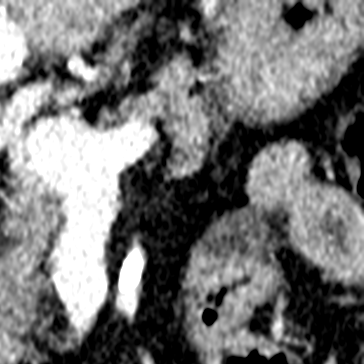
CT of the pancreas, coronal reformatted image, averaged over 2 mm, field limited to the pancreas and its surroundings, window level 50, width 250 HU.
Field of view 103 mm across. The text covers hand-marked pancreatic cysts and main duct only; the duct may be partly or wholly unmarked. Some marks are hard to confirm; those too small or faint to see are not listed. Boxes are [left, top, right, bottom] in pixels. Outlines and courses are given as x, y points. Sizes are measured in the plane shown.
On this image: There are two pancreatic cysts in view. They are listed from left to right on the picture. The first measures about 4 mm. The second measures about 6 by 5 mm. The main duct crosses this plane, about 3 mm in diameter. Position of the first cyst: (11, 241). Second cyst at [205, 92, 222, 111]. Position of the main duct: (46, 201).
Summary: Two cystic lesions of the pancreas on this image. Main duct up to about 3 mm wide where seen.